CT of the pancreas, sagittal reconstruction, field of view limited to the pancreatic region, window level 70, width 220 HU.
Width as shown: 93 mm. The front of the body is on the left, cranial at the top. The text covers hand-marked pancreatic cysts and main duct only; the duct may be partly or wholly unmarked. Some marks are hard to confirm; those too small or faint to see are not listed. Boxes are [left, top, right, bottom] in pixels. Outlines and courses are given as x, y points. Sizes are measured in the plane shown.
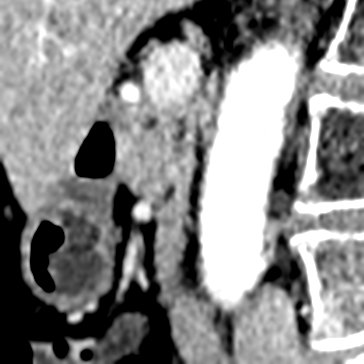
There is a pancreatic cystic lesion, measuring about 5 mm on this plane. The main pancreatic duct is cut across, about 3 mm in caliber. Cyst at (169, 192). Main duct at (149, 124).